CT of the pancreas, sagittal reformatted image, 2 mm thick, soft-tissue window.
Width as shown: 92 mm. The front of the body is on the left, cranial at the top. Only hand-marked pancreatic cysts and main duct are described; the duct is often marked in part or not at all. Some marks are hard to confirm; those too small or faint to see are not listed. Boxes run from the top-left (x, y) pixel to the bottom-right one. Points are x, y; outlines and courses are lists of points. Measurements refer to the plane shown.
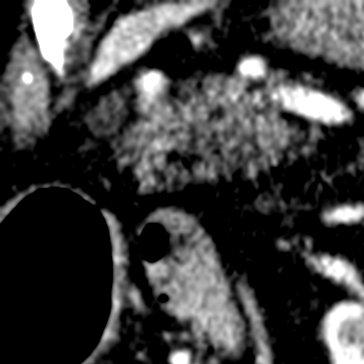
{"cysts": "A cyst is seen in the pancreas; it measures about 11 x 8 mm here.", "measurements": "Its attenuation is about 0 HU.", "position": "Cyst: (86, 95) to (127, 132).", "impression": "Cyst in the pancreas."}